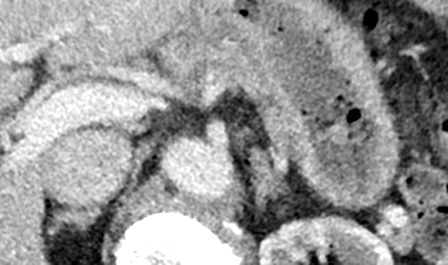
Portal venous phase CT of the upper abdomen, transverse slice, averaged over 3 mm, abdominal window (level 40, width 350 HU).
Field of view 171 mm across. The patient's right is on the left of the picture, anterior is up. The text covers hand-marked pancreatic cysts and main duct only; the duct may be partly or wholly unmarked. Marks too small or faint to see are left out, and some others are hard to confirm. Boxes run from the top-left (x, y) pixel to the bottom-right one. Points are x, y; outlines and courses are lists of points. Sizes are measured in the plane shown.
{"cysts": "Pancreatic cyst, about 7 by 4 mm in this plane.", "position": "Cyst at (193, 62) to (205, 79).", "impression": "Pancreatic cyst."}